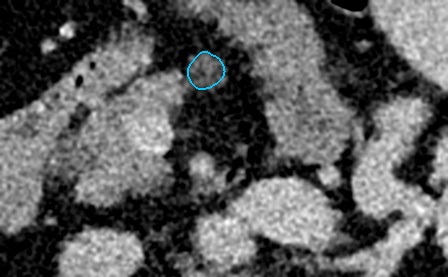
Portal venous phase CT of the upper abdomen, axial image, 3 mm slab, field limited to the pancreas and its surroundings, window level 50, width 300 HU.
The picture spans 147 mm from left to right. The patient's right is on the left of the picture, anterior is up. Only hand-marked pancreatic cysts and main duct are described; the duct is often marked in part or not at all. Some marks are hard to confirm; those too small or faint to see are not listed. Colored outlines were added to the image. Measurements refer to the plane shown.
The structure outlined in blue is a cystic lesion of the pancreas. There is a pancreatic cyst, measuring about 12 by 11 mm on this slice. It measures about 5 HU.